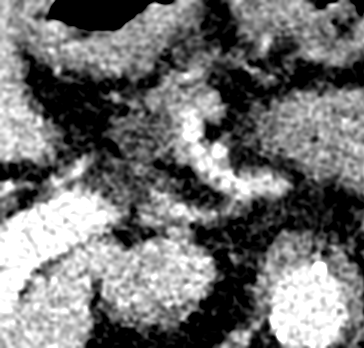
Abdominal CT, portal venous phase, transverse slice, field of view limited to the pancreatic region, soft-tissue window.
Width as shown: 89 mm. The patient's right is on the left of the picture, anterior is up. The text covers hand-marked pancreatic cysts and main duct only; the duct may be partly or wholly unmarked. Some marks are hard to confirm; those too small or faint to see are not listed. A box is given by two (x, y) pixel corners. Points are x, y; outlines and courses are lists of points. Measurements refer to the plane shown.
FINDINGS: There is a pancreatic cystic lesion, measuring about 15 x 12 mm on this slice. Its attenuation is about 5 HU. Cyst: (109, 107)-(169, 156).
Impression: Pancreatic cystic lesion.